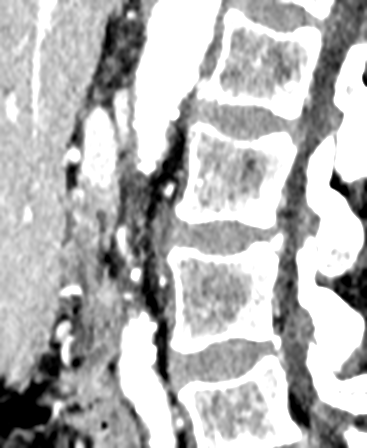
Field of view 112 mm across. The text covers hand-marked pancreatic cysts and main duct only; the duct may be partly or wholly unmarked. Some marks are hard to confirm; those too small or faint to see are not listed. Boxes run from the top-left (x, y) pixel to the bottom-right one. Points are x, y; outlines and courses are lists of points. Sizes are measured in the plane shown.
Portal venous phase CT of the upper abdomen, sagittal reconstruction, abdominal window (level 60, width 250 HU).
No pancreatic cyst is seen on this plane. A 14 mm stretch of the main pancreatic duct lies in the plane, about 3 mm wide. Course of the main duct: 99,211 101,247.